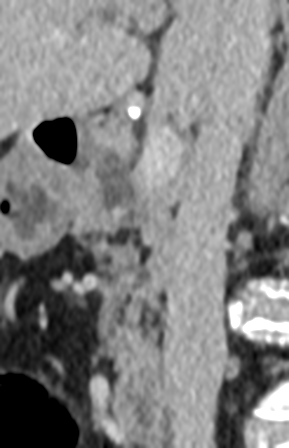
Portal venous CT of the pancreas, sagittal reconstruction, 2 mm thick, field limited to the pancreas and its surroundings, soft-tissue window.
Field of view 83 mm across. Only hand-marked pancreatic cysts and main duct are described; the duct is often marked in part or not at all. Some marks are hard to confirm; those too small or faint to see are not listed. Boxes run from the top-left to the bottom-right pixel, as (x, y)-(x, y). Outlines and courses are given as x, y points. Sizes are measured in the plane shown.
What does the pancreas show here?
A cystic lesion is seen in the pancreas; it measures about 17 x 10 mm here. Its attenuation is about 20 HU; the surrounding tissue measures about 70 HU. Cyst at (97, 151)-(134, 210).